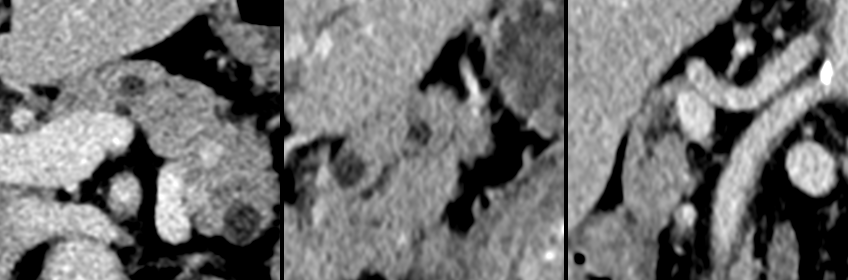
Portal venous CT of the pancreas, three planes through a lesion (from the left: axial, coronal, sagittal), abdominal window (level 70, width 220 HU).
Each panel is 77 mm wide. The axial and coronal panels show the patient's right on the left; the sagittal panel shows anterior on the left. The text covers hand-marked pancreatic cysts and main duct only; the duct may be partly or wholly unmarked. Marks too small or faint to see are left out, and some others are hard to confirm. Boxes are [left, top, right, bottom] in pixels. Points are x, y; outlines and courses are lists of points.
{"lesion": "Pancreatic cyst, seen in three planes. On these planes it measures about 7 mm transverse, 6 mm anteroposterior and 8 mm craniocaudal. The panels also cut two other cysts.", "main duct": "The main duct can be seen on the coronal and sagittal panels, about 3 mm wide. The lesion comes within 1 mm of the main duct.", "position": "Position of the cyst on the axial panel: [120, 75, 144, 96]. Position of the cyst on the coronal panel: [405, 120, 431, 147]. Position of the cyst on the sagittal panel: [643, 122, 665, 148].", "impression": "8 mm cyst in the pancreas."}